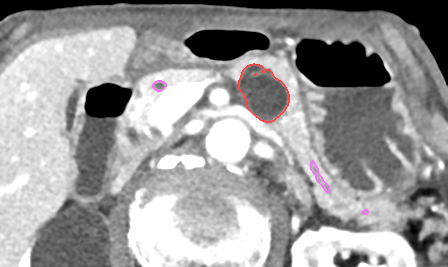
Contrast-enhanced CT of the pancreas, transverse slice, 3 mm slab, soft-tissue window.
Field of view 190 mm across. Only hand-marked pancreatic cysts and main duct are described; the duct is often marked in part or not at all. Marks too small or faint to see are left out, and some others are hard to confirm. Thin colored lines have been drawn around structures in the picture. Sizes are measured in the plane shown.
The structure outlined in red is a cystic lesion of the pancreas. The structure outlined in pink is the main pancreatic duct. Pancreatic cystic lesion, about 2.5 x 1.8 cm in this plane. It measures about 15 HU. The main duct is cut in two separate segments on this slice, about 3 mm in diameter.